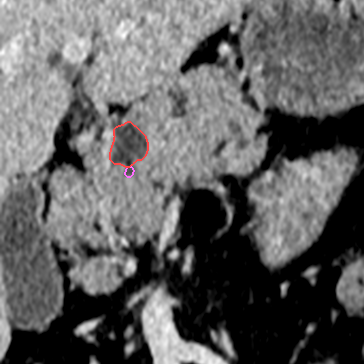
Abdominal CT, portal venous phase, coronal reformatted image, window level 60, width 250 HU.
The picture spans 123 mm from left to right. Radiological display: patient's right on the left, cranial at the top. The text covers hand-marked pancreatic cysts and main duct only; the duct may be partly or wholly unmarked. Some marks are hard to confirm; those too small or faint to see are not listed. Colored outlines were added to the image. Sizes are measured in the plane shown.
- Outlines: The red outline marks a pancreatic cyst. The structure outlined in pink is the main pancreatic duct.
- Cysts: A cyst is seen in the pancreas; it measures about 1.5 x 1.2 cm here.
- Measurements: It measures about 10 HU, against about 85 HU in the tissue around it.
- Main duct: The main duct crosses this plane, about 2 mm wide.
- Impression: Pancreatic cyst. Main pancreatic duct up to about 2 mm in this view.